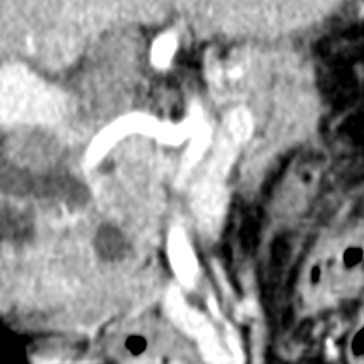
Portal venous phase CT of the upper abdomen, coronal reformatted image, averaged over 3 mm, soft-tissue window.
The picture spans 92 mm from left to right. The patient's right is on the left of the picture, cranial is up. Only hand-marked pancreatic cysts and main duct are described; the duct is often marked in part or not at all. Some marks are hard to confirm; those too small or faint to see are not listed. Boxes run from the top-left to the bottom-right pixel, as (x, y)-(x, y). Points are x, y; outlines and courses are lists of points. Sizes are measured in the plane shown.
There is a pancreatic cystic lesion, measuring about 1.1 x 1.0 cm on this plane. It measures about 15 HU, against about 110 HU in the tissue around it. The main duct crosses this plane, about 2 mm in diameter. Cyst: (92, 221)-(131, 262). Main duct: (274, 75).